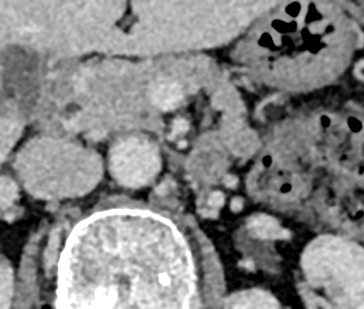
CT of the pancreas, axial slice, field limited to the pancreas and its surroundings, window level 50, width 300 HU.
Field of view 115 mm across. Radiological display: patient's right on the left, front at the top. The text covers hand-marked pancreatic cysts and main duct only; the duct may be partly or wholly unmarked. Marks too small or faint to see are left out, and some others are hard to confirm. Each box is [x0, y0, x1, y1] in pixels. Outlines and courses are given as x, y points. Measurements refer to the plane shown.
- Cysts: Pancreatic cystic lesion, about 3 mm in this plane.
- Main duct: The main duct crosses this plane, about 2 mm wide.
- Position: Cyst at (144, 115). Position of the main duct: (163, 68).
- Impression: Cystic lesion in the pancreas. Main pancreatic duct up to about 2 mm in this view.